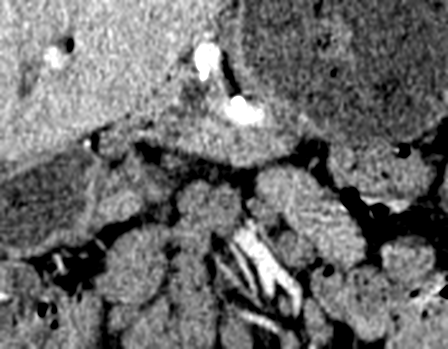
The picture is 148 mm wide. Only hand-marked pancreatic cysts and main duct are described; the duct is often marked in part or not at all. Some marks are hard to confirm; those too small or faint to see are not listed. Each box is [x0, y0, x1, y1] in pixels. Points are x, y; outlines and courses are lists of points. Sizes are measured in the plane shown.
CT of the pancreas, coronal reformatted image, field of view limited to the pancreatic region, soft-tissue window.
Findings: There are two pancreatic cystic lesions in view. From left to right on the picture: The first measures about 5 mm. The second is about 14 by 9 mm. The second measures about 25 HU, against about 100 HU in the tissue around it. The main pancreatic duct is cut across, about 2 mm in diameter. First cyst at [139, 116, 153, 130]. Position of the second cyst: [180, 80, 211, 120]. Main duct: (228, 123).
Summary: Two cystic lesions of the pancreas on this image. Main pancreatic duct up to about 2 mm in this view.